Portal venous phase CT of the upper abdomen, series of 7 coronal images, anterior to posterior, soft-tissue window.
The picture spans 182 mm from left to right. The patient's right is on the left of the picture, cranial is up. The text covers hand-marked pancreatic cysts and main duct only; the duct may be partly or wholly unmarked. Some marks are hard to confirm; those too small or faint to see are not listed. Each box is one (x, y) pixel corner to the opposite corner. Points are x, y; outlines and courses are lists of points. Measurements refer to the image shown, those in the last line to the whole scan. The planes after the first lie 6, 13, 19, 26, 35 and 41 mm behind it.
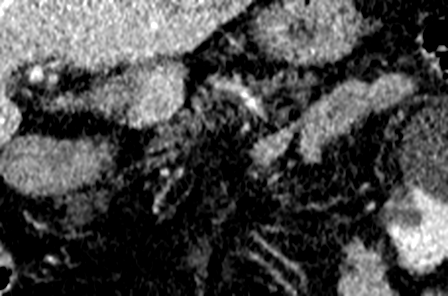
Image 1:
A cyst is seen in the pancreas; it measures about 13 by 7 mm here. Cyst: (58, 199) to (88, 215).
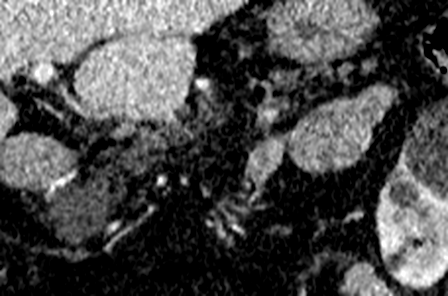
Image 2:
A single pancreatic lesion appears as two separate cystic areas that join on other planes. From left to right on the picture: The first measures about 3.4 x 2.2 cm. The second measures about 9 by 4 mm. First part at (47, 179) to (123, 240). Second part: (114, 156) to (135, 164).
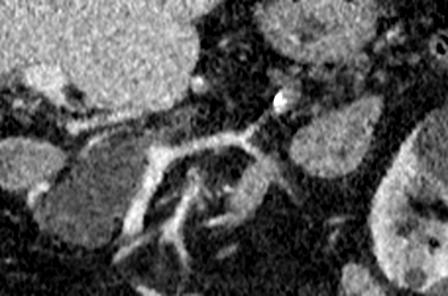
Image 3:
Pancreatic cyst, about 4.6 x 3.0 cm in this plane. Its attenuation is about 0 HU. Position of the cyst: (44, 146) to (145, 247).
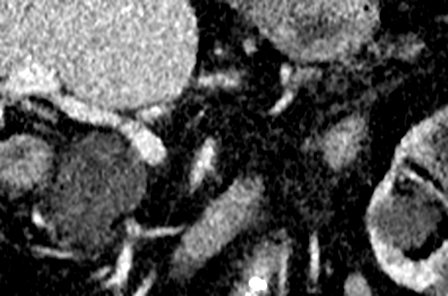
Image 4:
There is a pancreatic cyst, measuring about 4.6 x 4.0 cm on this plane. Its attenuation is about 5 HU. Position of the cyst: (50, 138) to (146, 246).
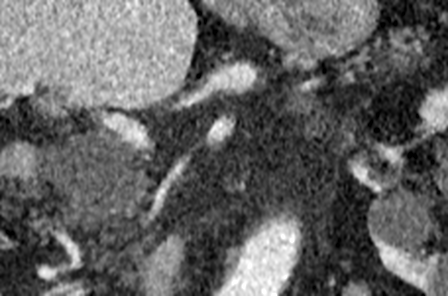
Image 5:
Pancreatic cyst, about 4.5 x 4.1 cm in this plane. It measures about 5 HU. Cyst at (41, 132) to (143, 227).
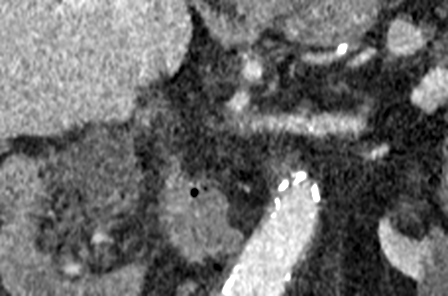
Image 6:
A cyst is seen in the pancreas; it measures about 35 by 27 mm here. Position of the cyst: (51, 134) to (133, 198).
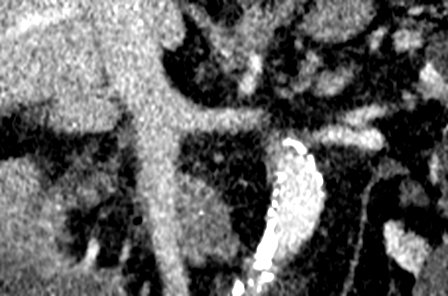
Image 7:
One pancreatic cyst appears as three separate parts on this plane. From left to right on the picture: The first measures about 6 x 2 mm. The second is about 4 mm. The third is about 6 by 2 mm. First part at (76, 163) to (90, 167). Position of the second part: (90, 150). Third part: (100, 163) to (113, 167).
Impression: Pancreatic cyst, up to 58 mm.